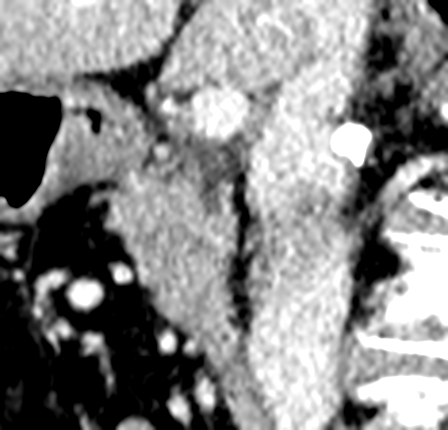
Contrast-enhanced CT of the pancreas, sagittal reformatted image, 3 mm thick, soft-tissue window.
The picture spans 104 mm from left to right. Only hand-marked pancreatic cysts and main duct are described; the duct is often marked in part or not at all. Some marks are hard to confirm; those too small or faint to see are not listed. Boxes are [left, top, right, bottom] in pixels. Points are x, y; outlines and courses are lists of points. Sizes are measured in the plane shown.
Description: There is a pancreatic cystic lesion, measuring about 4 mm on this plane. The main pancreatic duct is cut across, about 3 mm wide. Position of the cyst: (147, 161). Main duct: (198, 242).
Impression: Cystic lesion in the pancreas. Main pancreatic duct up to about 3 mm in this view.